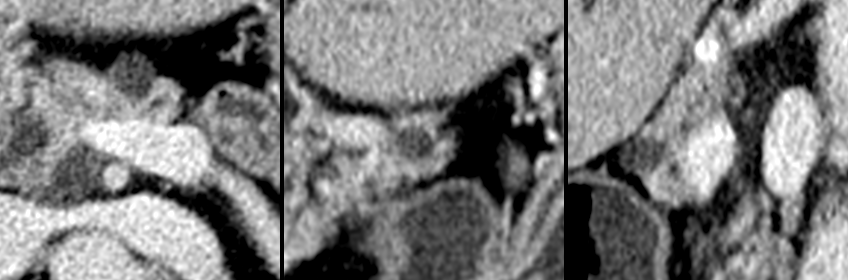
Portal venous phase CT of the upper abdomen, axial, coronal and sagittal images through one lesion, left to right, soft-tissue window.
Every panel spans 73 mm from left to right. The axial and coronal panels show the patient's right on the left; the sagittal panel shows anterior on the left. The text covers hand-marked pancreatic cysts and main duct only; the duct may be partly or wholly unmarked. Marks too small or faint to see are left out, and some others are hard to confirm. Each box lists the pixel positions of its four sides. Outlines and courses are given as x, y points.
Findings: All three panels show a cyst in the pancreas. Dimensions on these planes: 12 (transverse) x 14 (AP) x 10 (craniocaudal) mm. The panels also cut one other cyst. The central lesion measures about 10 HU. The main duct can be seen on the axial and sagittal panels, about 3 mm in diameter. Position of the cyst on the axial panel: left=109, top=50, right=155, bottom=102. Position of the cyst on the coronal panel: left=393, top=124, right=435, bottom=161. Position of the cyst on the sagittal panel: left=617, top=134, right=670, bottom=172.
Summary: Pancreatic cyst, up to 14 mm.